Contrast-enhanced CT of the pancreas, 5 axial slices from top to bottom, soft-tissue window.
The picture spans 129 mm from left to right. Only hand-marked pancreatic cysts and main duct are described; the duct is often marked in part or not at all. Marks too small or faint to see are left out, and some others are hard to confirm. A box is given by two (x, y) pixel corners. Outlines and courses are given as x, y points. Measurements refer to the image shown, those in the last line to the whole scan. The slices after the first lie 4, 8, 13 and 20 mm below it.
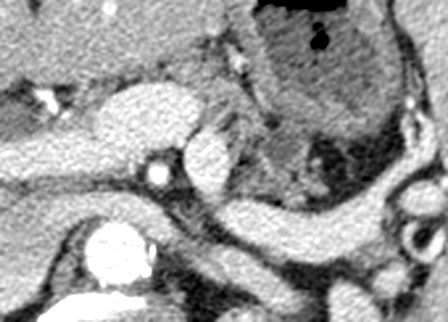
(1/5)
Pancreatic cyst, about 12 x 9 mm in this plane. Its attenuation is about 10 HU; the surrounding tissue measures about 40 HU. Position of the cyst: (264, 134)-(299, 168).
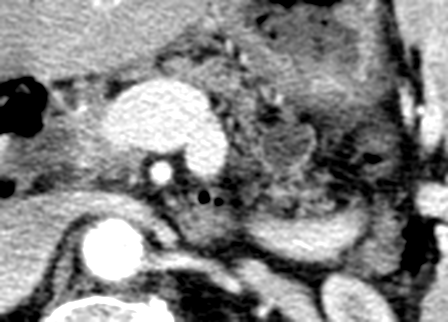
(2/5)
Pancreatic cyst, about 1.5 x 1.2 cm in this plane. Position of the cyst: (262, 124)-(310, 165).
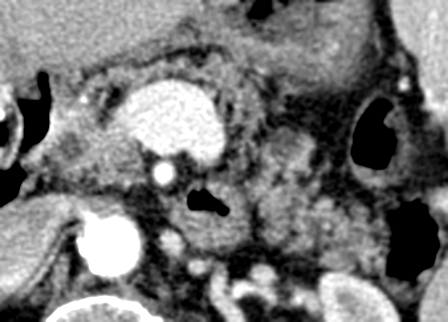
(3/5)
A cyst is seen in the pancreas; it measures about 9 x 8 mm here. Cyst: (268, 128)-(297, 156).
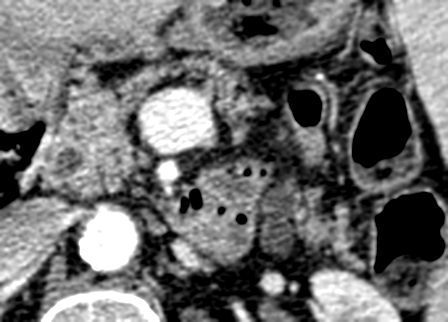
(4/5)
A cyst is seen in the pancreas; it measures about 19 x 10 mm here. It measures about 5 HU. The main pancreatic duct is cut across, about 2 mm wide. Cyst: (260, 191)-(293, 256). Main duct at (119, 96).
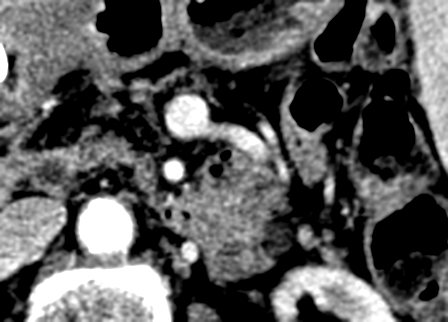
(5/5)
There is a pancreatic cyst, measuring about 8 x 6 mm on this slice. Cyst at (270, 226)-(291, 252).
Conclusion: Two cystic lesions of the pancreas, the largest 20 mm.